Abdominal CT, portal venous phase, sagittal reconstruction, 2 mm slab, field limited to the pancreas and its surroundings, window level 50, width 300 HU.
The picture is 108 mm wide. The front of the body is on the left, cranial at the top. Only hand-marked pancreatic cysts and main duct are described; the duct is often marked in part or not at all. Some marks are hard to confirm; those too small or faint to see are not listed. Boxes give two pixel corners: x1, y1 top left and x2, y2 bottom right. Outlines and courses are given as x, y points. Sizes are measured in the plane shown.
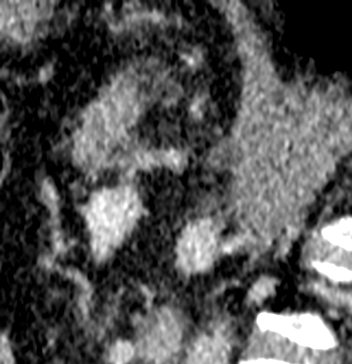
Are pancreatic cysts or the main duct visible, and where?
This plane shows a cyst in the pancreas, about 16 by 11 mm. Outline of the cyst: 132,57 156,59 162,64 170,66 170,73 168,77 153,90 139,93 131,81 123,76 120,70 121,66.